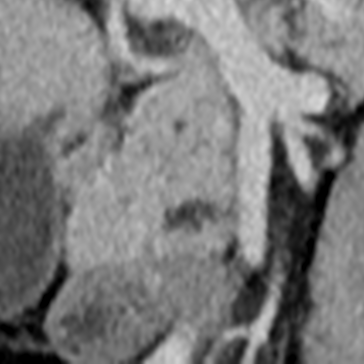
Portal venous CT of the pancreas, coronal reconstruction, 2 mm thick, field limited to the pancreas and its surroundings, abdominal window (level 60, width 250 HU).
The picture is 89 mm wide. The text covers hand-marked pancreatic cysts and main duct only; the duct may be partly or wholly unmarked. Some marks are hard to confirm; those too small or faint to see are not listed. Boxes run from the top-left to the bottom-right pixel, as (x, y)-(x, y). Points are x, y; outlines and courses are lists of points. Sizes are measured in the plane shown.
FINDINGS: A cystic lesion is seen in the pancreas; it measures about 14 by 8 mm here. Its attenuation is about 10 HU; the surrounding tissue measures about 80 HU. The main duct is cut in two separate segments on this plane, about 3 mm in diameter. Cyst: (164, 197)-(215, 231). Position of the first duct segment: (180, 124). Position of the second duct segment: (332, 44).
Impression: Cystic lesion in the pancreas. Main pancreatic duct up to about 3 mm in this view.